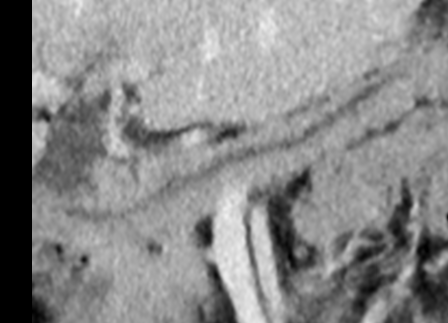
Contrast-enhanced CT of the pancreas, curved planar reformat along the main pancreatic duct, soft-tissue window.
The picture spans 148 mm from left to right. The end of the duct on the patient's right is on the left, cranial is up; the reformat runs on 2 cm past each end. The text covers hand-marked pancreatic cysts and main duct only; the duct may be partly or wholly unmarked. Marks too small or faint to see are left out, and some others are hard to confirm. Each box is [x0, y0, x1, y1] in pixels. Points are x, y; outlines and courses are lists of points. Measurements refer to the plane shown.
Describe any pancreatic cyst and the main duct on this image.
Pancreatic cystic lesion, about 6 mm in this plane. It lies caudal to the duct, in the middle third of the reformat. The distance from it to the main pancreatic duct is about 10 mm. The main duct can be followed for about 125 mm on this reformat, about 4 mm in diameter. Cyst: [144, 240, 162, 257]. Course of the main duct: 59,207 136,208 196,178 266,149 327,121 389,77.